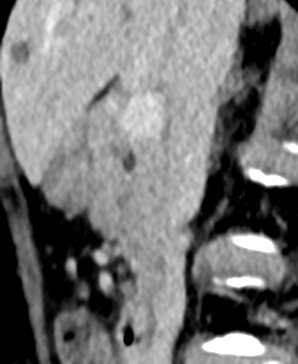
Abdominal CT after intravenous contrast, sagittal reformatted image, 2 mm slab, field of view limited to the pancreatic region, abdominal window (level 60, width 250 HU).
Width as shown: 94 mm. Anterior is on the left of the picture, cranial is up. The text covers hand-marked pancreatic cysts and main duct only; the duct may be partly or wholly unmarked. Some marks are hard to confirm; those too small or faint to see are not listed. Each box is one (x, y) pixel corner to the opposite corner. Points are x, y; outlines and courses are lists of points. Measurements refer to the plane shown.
- Cysts: This plane shows a cystic lesion in the pancreas, about 6 by 4 mm.
- Position: Cyst: (123, 151) to (134, 170).
- Impression: Pancreatic cystic lesion, up to 6 mm.